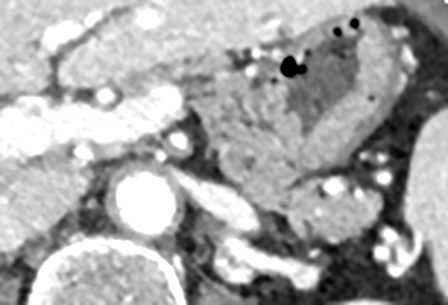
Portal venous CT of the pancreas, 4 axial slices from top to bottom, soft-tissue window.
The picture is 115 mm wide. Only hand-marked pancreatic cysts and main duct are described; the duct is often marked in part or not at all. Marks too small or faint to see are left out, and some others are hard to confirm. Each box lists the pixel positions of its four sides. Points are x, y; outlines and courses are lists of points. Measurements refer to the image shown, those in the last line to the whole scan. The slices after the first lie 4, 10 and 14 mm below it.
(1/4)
No pancreatic cyst is seen on this slice. The main duct is cut in two separate segments on this slice, about 3 mm in caliber. Course of the first duct segment: (184, 80) (206, 78). Course of the second duct segment: (234, 94) (247, 123).
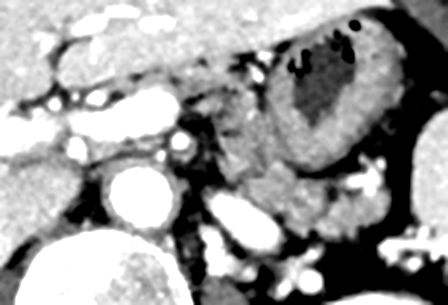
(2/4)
The main pancreatic duct meets this plane in three places, about 3 mm wide. Position of the first duct segment: (175, 81). Position of the second duct segment: (258, 152). Position of the third duct segment: (296, 200).
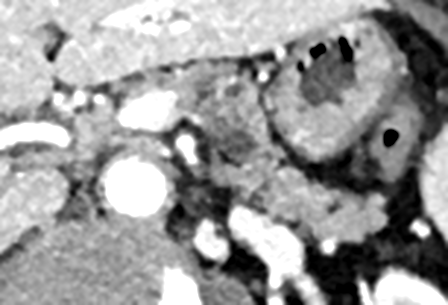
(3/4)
This slice shows a cystic lesion in the pancreas, about 9 x 7 mm. The main duct crosses this plane, about 2 mm in diameter. Outline of the cyst: (234, 129) (241, 129) (249, 134) (254, 140) (255, 146) (241, 154) (230, 152) (225, 147) (223, 140). Main duct: (160, 81).
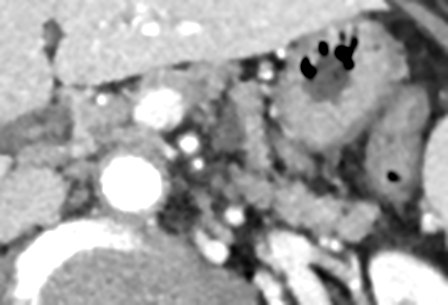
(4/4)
A cystic lesion is seen in the pancreas; it measures about 11 x 6 mm here. Outline of the cyst: (227, 108) (233, 110) (245, 136) (244, 142) (235, 150) (226, 149) (221, 144) (223, 136) (221, 118).
IMPRESSION: Pancreatic cystic lesion, up to 15 mm. The main duct measures up to about 3 mm.